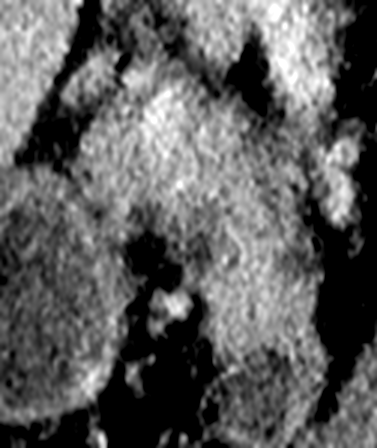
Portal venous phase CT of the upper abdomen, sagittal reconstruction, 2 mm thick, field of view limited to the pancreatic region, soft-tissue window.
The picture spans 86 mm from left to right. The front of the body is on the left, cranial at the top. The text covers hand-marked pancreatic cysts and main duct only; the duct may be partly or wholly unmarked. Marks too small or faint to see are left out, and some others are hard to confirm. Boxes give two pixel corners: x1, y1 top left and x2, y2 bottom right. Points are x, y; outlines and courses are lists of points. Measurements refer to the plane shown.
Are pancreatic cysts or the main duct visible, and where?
Pancreatic cystic lesion, about 8 by 7 mm in this plane. It measures about 20 HU. Cyst at x1=127 y1=197 x2=162 y2=227.